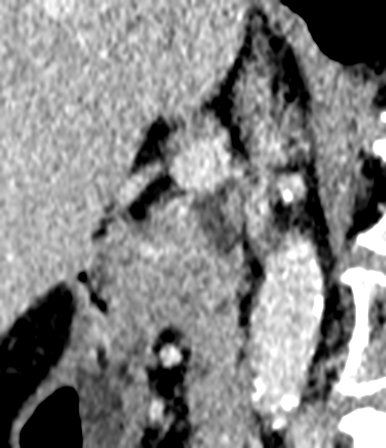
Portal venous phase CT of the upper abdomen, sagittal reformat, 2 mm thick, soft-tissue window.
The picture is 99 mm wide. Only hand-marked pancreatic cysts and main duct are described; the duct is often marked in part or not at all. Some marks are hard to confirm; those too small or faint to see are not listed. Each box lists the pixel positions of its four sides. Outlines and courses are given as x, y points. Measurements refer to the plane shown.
{"cysts": "No pancreatic cyst is seen on this plane.", "main duct": "The main pancreatic duct is cut across, about 3 mm wide.", "position": "Main duct at (222, 306).", "impression": "Main pancreatic duct up to about 3 mm in this view."}